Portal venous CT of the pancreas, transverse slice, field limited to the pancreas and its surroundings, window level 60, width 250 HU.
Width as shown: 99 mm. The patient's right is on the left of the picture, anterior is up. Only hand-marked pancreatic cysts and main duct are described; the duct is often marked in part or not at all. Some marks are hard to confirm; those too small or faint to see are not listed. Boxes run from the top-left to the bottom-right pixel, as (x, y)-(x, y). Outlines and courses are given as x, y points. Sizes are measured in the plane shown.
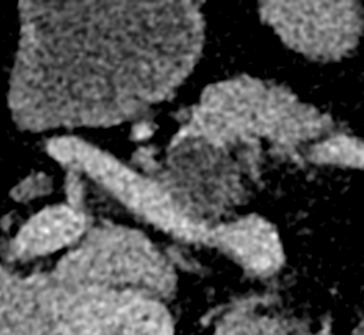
On this image: There is a pancreatic cystic lesion, measuring about 24 by 18 mm on this slice. Its attenuation is about 10 HU. Position of the cyst: (166, 135)-(233, 219).
Impression: Pancreatic cystic lesion.